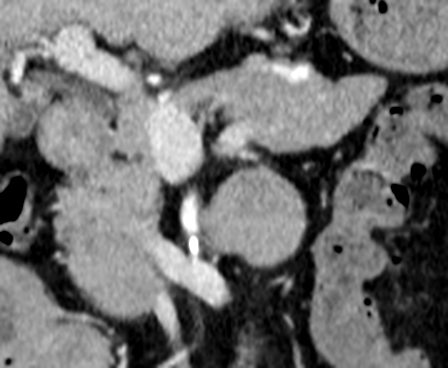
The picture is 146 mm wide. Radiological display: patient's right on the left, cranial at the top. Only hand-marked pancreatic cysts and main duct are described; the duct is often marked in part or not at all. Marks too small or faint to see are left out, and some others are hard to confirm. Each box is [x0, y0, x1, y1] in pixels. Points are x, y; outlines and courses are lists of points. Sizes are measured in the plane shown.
Contrast-enhanced CT of the pancreas, coronal reconstruction, averaged over 2 mm, soft-tissue window.
- Cysts: This plane shows a cyst in the pancreas, about 6 x 4 mm.
- Main duct: The main duct crosses this plane, about 3 mm in diameter.
- Position: Cyst at [111, 150, 126, 162]. Main duct at (137, 157).
- Impression: Cyst in the pancreas. Main pancreatic duct up to about 3 mm in this view.